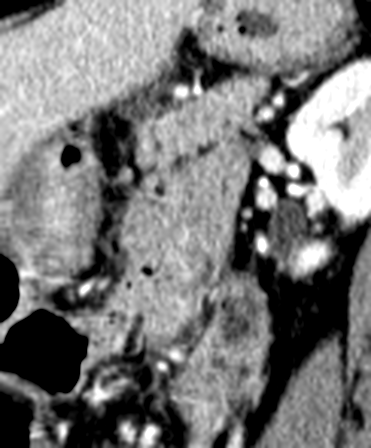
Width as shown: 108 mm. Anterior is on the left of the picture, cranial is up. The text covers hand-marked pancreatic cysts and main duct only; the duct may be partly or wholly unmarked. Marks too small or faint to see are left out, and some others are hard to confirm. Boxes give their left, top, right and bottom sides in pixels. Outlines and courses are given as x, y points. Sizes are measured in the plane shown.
Abdominal CT, portal venous phase, sagittal reformat, 3 mm thick, field of view limited to the pancreatic region, soft-tissue window.
On this image: This plane does not pass through a cyst. The main duct crosses this plane, about 2 mm in caliber. Main duct: (206, 117).
Conclusion: Main duct up to about 2 mm wide where seen.